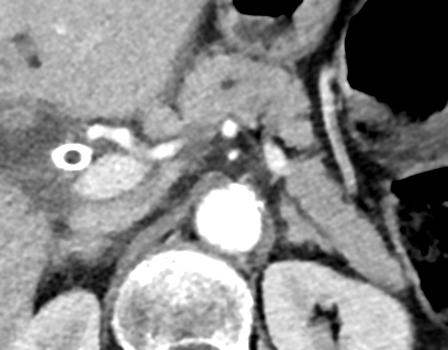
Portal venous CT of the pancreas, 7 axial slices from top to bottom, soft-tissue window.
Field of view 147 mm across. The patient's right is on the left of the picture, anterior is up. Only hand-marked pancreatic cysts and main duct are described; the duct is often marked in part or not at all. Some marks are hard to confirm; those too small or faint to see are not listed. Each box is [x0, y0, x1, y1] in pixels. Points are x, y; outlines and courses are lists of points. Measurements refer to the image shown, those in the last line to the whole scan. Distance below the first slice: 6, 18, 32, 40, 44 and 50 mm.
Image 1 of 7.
This slice shows a cystic lesion in the pancreas, about 3 mm. The main duct crosses this plane, about 3 mm wide. Cyst: (190, 64). Main duct: (229, 83).
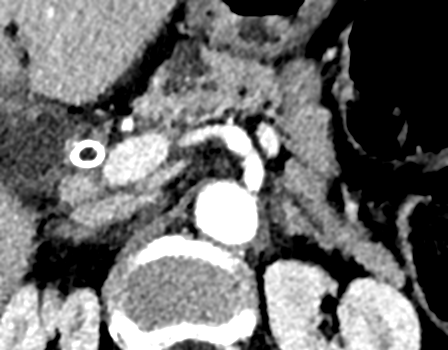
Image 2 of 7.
A cystic lesion is seen in the pancreas; it measures about 20 x 14 mm here. The main pancreatic duct is cut across, about 3 mm in caliber. Position of the cyst: [162, 41, 209, 94]. Main duct: (206, 86).
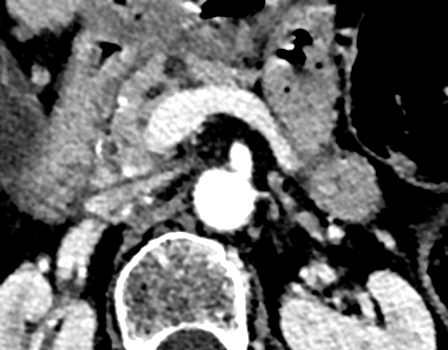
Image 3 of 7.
A single pancreatic lesion appears as two separate cystic areas that join on other planes. They are listed from left to right on the picture. The first is about 8 mm. The second measures about 6 by 4 mm. The first and second are under 3 mm apart and together measure about 14 x 8 mm. The main pancreatic duct is cut across, about 4 mm wide. Position of the first part: [163, 54, 186, 76]. Second part: [182, 75, 200, 87]. Position of the main duct: (152, 92).
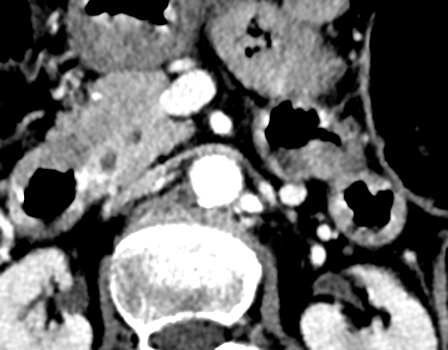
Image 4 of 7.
This slice does not pass through a cyst. The main pancreatic duct is cut across, about 3 mm in caliber. Main duct: (136, 135).
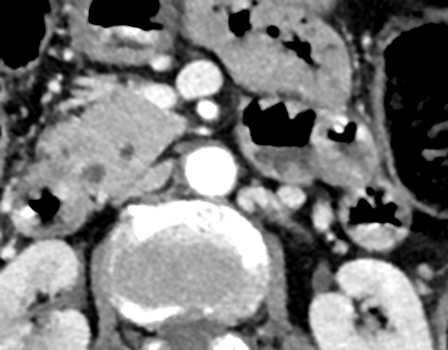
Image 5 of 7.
The main pancreatic duct is cut across, about 4 mm wide. Main duct: (128, 150).
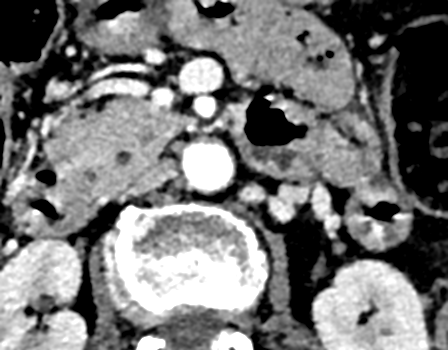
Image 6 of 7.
This slice shows a cystic lesion in the pancreas, about 4 mm. The main duct crosses this plane, about 4 mm in diameter. Cyst: (148, 136). Main duct at (123, 157).
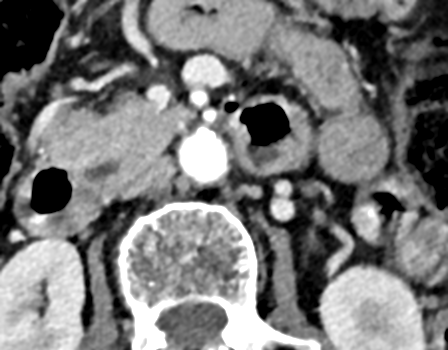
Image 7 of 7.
The main duct can be followed for about 11 mm on this slice, about 4 mm wide. The main duct runs through 89,173 112,166.
IMPRESSION: The largest cystic lesion measures up to 26 mm. The main duct measures up to about 4 mm.